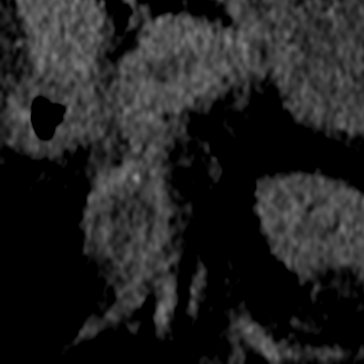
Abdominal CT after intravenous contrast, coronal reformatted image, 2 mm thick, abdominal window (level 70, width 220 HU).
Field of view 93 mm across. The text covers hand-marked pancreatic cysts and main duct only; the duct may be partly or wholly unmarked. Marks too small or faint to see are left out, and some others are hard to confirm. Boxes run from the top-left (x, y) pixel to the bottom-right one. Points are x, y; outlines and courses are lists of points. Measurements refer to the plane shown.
Findings: This plane shows a cyst in the pancreas, about 23 x 15 mm. It measures about 0 HU. Cyst at (90, 177) to (159, 258).
IMPRESSION: 23 mm cyst in the pancreas.